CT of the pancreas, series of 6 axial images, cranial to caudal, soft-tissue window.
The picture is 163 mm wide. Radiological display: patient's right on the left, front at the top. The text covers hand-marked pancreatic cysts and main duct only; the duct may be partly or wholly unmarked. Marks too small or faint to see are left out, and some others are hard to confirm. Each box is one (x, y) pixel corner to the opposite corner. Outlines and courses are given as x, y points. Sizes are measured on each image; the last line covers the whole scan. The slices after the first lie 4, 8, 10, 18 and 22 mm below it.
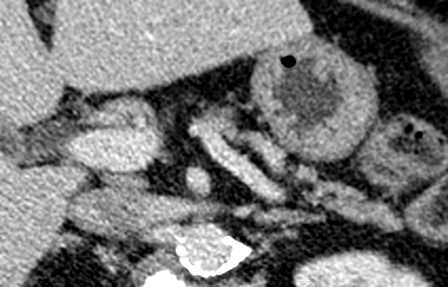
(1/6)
Pancreatic cystic lesion, about 6 by 4 mm in this plane. Position of the cyst: (281, 164) to (296, 175).
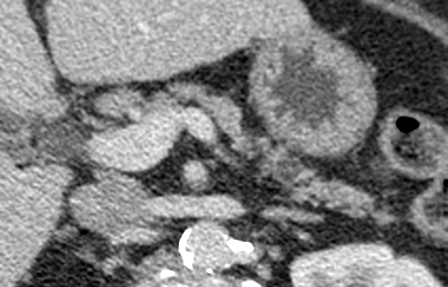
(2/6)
This slice shows a cystic lesion in the pancreas, about 10 mm. It measures about 15 HU. Cyst at (274, 156) to (300, 181).
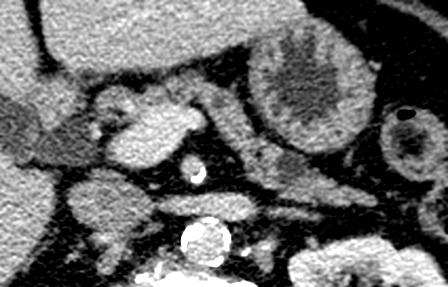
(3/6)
Two pancreatic cystic lesions are seen on this slice. They are listed from left to right on the picture. The first is about 6 mm. The second measures about 13 x 12 mm. First cyst at (212, 94) to (226, 110). Second cyst at (272, 151) to (305, 185).
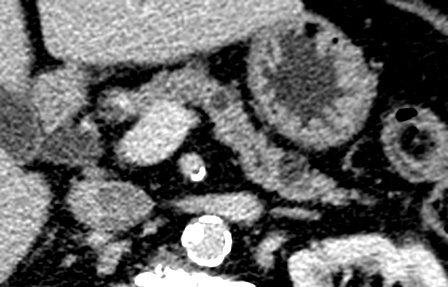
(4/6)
There are two pancreatic cystic lesions in view. From left to right on the picture: The first is about 8 x 6 mm. The second is about 12 x 11 mm. Position of the first cyst: (210, 91) to (228, 111). Position of the second cyst: (276, 153) to (306, 184).
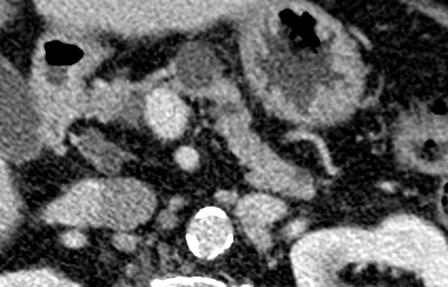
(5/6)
There are two pancreatic cystic lesions in view. They are listed from left to right on the picture. The first measures about 17 x 15 mm. The second is about 6 by 5 mm. First cyst: (175, 47) to (215, 90). Second cyst at (220, 101) to (236, 114).
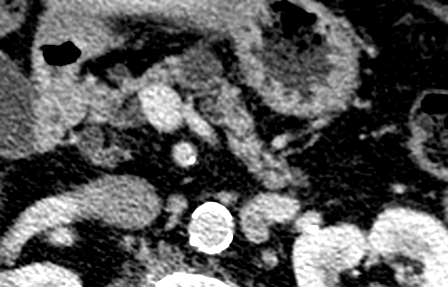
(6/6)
A cystic lesion is seen in the pancreas; it measures about 12 x 11 mm here. Position of the cyst: (181, 55) to (210, 82).
Conclusion: The largest cystic lesion measures up to 18 mm.